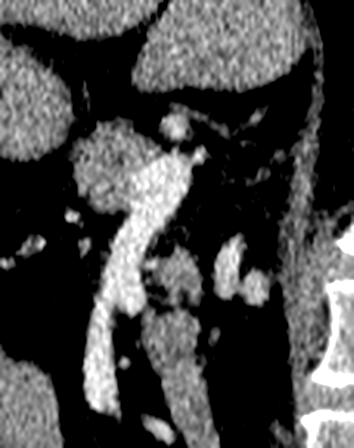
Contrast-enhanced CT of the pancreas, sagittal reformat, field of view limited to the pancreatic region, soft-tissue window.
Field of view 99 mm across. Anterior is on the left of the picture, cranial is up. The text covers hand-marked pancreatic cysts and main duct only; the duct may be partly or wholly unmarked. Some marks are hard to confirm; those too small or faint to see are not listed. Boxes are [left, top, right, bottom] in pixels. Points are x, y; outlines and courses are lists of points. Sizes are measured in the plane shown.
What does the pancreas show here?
Pancreatic cystic lesion, about 3 mm in this plane. The main duct crosses this plane, about 3 mm in caliber. Cyst at (184, 293). Position of the main duct: (118, 160).